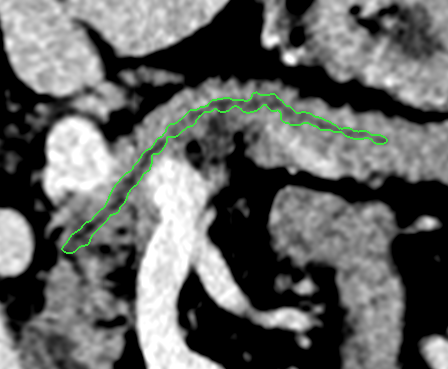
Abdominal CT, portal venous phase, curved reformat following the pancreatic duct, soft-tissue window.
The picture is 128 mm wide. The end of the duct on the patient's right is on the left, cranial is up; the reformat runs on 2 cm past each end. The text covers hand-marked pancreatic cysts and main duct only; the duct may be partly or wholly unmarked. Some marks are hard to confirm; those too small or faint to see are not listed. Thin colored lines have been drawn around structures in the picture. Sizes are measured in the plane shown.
On this image: The structure outlined in green is the main pancreatic duct. The main pancreatic duct runs in this plane for about 110 mm, 2 to 4 mm in diameter.
IMPRESSION: Main pancreatic duct up to about 4 mm in this view.